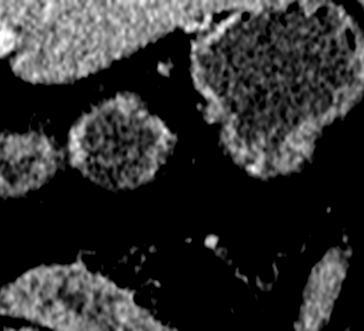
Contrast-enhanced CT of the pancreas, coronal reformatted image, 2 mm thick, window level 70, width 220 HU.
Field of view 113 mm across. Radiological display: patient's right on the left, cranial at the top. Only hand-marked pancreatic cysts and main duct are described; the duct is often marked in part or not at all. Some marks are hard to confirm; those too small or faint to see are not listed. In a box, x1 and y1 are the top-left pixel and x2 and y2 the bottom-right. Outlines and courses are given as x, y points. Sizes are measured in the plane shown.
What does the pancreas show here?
This plane shows a cystic lesion in the pancreas, about 28 by 24 mm. Its attenuation is about 5 HU. Outline of the cyst: 97,106 128,114 140,123 149,126 157,133 154,146 149,148 146,152 148,161 147,169 141,176 137,186 132,189 113,190 97,185 94,181 93,175 83,165 85,150 82,146 81,139 92,120 92,109.